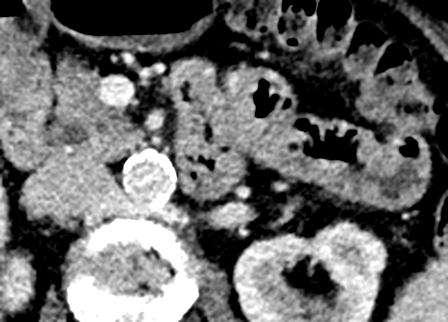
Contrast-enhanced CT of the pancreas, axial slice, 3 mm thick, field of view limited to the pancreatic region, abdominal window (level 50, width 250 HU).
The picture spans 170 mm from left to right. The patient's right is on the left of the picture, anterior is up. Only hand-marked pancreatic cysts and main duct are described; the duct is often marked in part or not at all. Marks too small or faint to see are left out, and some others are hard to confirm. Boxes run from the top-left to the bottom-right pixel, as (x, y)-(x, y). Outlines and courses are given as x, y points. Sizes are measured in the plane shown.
Description: The main pancreatic duct is cut across, about 4 mm in caliber. Main duct: (99, 126).
IMPRESSION: Main duct up to about 4 mm wide where seen.